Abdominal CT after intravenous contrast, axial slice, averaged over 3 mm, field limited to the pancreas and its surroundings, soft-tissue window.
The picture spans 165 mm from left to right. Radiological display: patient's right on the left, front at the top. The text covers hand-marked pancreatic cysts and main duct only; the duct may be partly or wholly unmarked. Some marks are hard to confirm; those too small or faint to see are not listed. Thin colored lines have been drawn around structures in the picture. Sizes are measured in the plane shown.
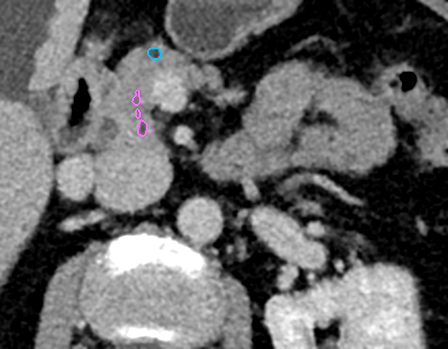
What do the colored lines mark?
The structure outlined in blue is a cystic lesion of the pancreas. The pink outline marks the main pancreatic duct. There is a pancreatic cystic lesion, measuring about 4 mm on this slice. The main pancreatic duct meets this plane in two places, about 3 mm in diameter.